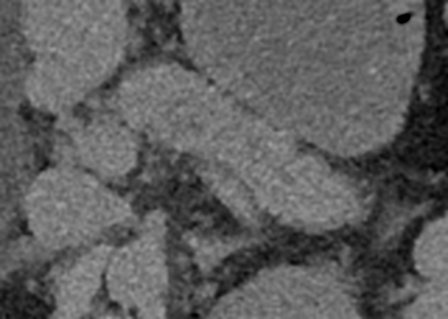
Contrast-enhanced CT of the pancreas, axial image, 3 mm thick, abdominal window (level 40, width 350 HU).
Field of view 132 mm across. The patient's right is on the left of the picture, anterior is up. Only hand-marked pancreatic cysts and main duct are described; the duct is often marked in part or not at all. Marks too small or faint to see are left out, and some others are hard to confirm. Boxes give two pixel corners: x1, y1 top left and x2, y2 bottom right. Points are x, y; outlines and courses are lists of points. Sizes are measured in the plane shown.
- Cysts: No pancreatic cyst is seen on this slice.
- Main duct: The main pancreatic duct is cut across, about 2 mm in diameter.
- Position: Main duct at (287, 179).
- Impression: Main pancreatic duct up to about 2 mm in this view.